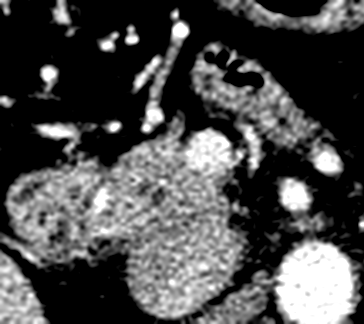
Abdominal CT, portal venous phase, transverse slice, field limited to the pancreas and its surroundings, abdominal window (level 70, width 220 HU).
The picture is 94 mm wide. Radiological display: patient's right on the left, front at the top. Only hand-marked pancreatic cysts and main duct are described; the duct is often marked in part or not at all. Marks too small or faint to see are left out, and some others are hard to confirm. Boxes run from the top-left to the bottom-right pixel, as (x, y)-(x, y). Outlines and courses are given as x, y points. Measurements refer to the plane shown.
Description: This slice shows a cyst in the pancreas, about 8 by 5 mm. Position of the cyst: (138, 181)-(169, 205).
Summary: Pancreatic cyst, up to 8 mm.